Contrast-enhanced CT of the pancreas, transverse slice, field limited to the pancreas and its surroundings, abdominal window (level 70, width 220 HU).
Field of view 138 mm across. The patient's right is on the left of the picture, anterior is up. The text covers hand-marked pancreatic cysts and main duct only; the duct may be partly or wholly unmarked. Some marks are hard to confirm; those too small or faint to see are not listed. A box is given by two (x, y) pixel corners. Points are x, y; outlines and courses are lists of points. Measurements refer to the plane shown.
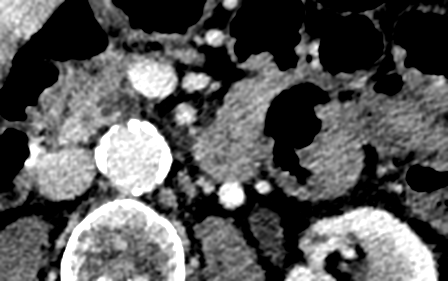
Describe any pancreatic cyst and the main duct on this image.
There is a pancreatic cyst, measuring about 11 x 6 mm on this slice. Its attenuation is about 20 HU; the surrounding tissue measures about 80 HU. Outline of the cyst: (121, 92) (126, 92) (132, 95) (137, 111) (135, 113) (124, 113) (115, 110) (106, 113) (104, 111) (105, 104).